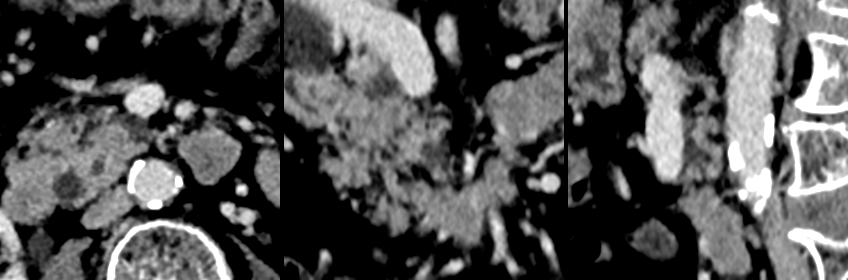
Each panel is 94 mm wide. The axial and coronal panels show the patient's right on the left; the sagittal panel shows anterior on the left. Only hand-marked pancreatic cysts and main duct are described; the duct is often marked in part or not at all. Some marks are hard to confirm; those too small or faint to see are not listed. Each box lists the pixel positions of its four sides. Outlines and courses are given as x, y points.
CT of the pancreas, axial, coronal and sagittal images through one lesion, left to right, window level 70, width 220 HU.
- Lesion: All three panels show a cystic lesion in the pancreas. Dimensions on these planes: 9 (transverse) x 9 (AP) x 9 (craniocaudal) mm. Its longest diameter on these planes runs obliquely and is about 11 mm.
- Measurements: Its attenuation is about 20 HU.
- Main duct: The main duct can be seen on the axial, coronal and sagittal panels, 2 to 7 mm in caliber.
- Position: Cyst on the axial panel: left=122, top=117, right=147, bottom=143. Cyst on the coronal panel: left=420, top=142, right=445, bottom=168. Position of the cyst on the sagittal panel: left=686, top=145, right=711, bottom=167.
- Impression: Pancreatic cystic lesion, up to 11 mm.